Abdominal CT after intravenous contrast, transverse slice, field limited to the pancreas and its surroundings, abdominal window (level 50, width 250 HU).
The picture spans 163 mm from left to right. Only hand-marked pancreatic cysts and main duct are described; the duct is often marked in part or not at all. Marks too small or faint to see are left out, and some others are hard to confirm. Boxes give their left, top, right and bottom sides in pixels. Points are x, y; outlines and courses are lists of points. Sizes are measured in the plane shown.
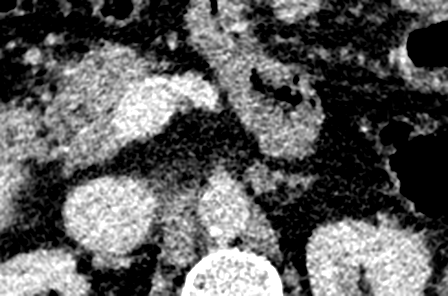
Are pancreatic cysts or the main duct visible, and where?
Two pancreatic cysts are seen on this slice. From left to right on the picture: The first measures about 6 by 5 mm. The second is about 4 mm. Position of the first cyst: left=71, top=106, right=85, bottom=117. Position of the second cyst: (100, 63).